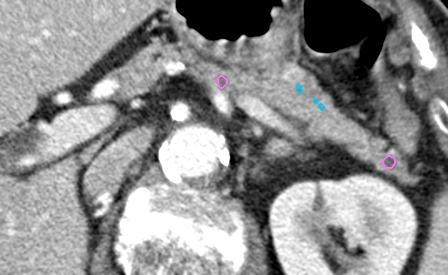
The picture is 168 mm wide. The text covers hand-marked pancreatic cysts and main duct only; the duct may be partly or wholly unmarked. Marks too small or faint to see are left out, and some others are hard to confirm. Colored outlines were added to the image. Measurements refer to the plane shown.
Contrast-enhanced CT of the pancreas, axial slice, 3 mm thick, field of view limited to the pancreatic region, window level 40, width 350 HU.
FINDINGS: The pink outlines mark pancreatic cysts. The structure outlined in blue is the main pancreatic duct. Two pancreatic cystic lesions are seen on this slice. From left to right on the picture: The first measures about 4 mm. The second is about 4 mm.
Summary: Two pancreatic cysts in this view.